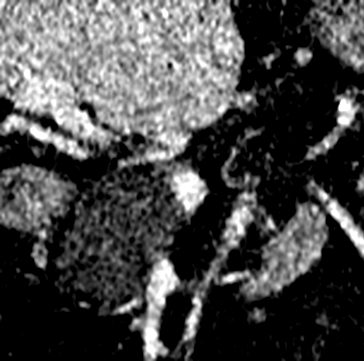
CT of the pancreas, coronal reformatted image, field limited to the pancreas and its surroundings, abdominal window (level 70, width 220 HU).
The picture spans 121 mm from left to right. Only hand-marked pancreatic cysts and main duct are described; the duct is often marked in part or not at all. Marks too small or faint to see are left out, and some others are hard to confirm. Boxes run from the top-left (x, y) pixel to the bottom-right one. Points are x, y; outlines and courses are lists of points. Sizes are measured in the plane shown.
Pancreatic cystic lesion, about 46 by 33 mm in this plane. Its attenuation is about 0 HU. Outline of the cyst: 110,175 140,176 162,181 178,203 171,211 176,221 174,233 163,254 143,263 138,272 136,293 117,303 101,300 75,287 61,271 59,262 65,231 77,220 91,216 89,211 78,208 77,202 95,180.